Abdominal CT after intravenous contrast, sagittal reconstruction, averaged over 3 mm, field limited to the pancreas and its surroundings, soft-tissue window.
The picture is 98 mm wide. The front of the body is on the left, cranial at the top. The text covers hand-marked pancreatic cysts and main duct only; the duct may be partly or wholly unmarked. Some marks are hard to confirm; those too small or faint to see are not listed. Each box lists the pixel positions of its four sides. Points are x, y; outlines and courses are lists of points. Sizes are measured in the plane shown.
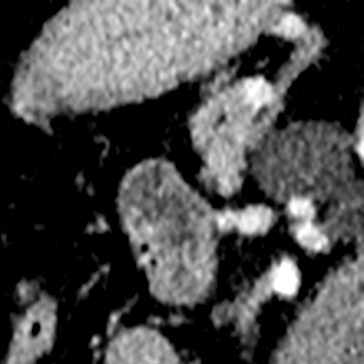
This plane shows a cyst in the pancreas, about 6 by 2 mm. Cyst at left=213, top=110, right=224, bottom=129.